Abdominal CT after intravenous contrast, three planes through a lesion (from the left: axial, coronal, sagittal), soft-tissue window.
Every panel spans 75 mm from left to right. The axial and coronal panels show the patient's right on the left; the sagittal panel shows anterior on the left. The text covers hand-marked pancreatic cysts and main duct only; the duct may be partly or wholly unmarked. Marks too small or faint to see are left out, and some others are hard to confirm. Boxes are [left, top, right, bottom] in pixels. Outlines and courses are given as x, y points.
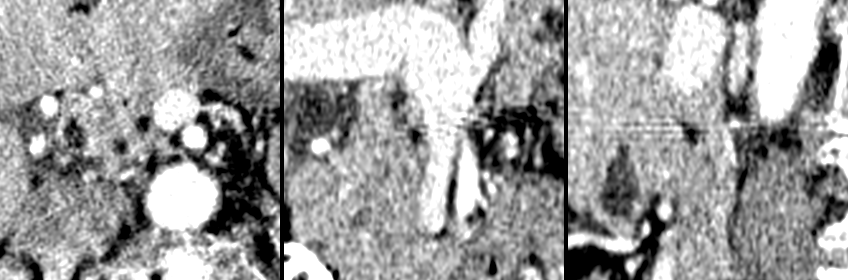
- Lesion: Pancreatic cyst, seen in three planes. Here it spans about 4 mm from side to side, 5 mm from front to back and 6 mm from top to bottom. One further cyst is also in view.
- Main duct: The main duct can be seen on the axial, coronal and sagittal panels, about 4 mm wide. At its closest the lesion is about 4 mm from the main duct.
- Position: Cyst on the axial panel: (142, 123). Cyst on the coronal panel at [408, 126, 422, 144]. Cyst on the sagittal panel: [682, 121, 699, 143].
- Impression: 6 mm cyst in the pancreas.